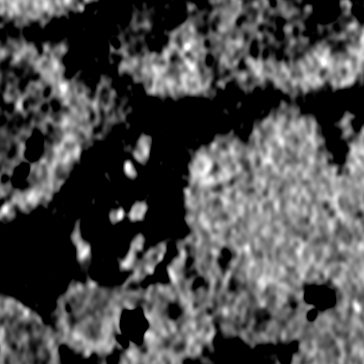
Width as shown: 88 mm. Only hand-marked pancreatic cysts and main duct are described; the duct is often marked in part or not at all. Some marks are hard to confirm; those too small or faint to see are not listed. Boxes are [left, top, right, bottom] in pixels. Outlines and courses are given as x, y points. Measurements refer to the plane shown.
Contrast-enhanced CT of the pancreas, coronal reconstruction, soft-tissue window.
A cystic lesion is seen in the pancreas; it measures about 6 x 4 mm here. Position of the cyst: [103, 104, 124, 120].